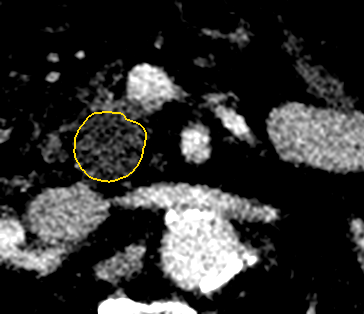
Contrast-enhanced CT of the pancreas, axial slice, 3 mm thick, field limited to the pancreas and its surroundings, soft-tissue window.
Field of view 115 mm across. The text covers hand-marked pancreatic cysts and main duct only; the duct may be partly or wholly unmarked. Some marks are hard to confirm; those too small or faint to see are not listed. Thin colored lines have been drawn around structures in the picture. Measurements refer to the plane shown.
{"outlines": "The yellow outline marks a pancreatic cyst.", "cysts": "A cystic lesion is seen in the pancreas; it measures about 23 by 22 mm here.", "measurements": "It measures about 0 HU.", "impression": "Pancreatic cystic lesion."}